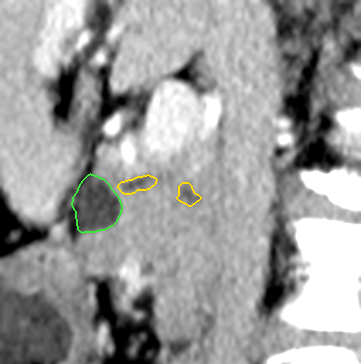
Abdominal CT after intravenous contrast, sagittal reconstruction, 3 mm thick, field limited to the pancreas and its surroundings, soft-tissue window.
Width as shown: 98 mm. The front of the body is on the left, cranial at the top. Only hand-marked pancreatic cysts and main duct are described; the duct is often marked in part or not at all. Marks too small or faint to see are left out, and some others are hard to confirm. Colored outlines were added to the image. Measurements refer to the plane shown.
The structure outlined in green is a cystic lesion of the pancreas. The yellow outline marks the main pancreatic duct. There is a pancreatic cystic lesion, measuring about 16 by 13 mm on this plane. Its attenuation is about 10 HU; the surrounding tissue measures about 85 HU. The main duct is cut in two separate segments on this plane, about 4 mm wide.